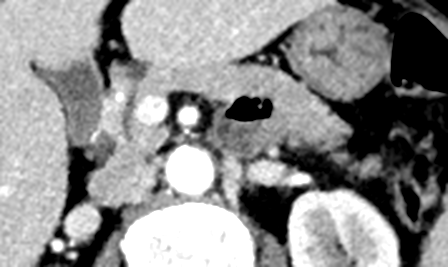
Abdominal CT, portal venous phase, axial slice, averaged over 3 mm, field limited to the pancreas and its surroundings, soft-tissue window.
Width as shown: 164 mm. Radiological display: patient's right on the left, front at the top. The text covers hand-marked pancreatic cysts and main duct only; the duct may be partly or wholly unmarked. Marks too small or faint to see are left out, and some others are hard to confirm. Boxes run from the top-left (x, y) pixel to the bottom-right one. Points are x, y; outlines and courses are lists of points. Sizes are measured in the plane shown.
Description: Pancreatic cystic lesion, about 9 by 8 mm in this plane. It measures about 20 HU, against about 110 HU in the tissue around it. It lies less than 1 mm from the main pancreatic duct on this image. A 25 mm stretch of the main pancreatic duct lies in the plane, about 4 mm in diameter. Position of the cyst: (128, 60) to (149, 79). The main duct runs through 128,136 130,104 138,83.
IMPRESSION: Cystic lesion in the pancreas. Main pancreatic duct up to about 4 mm in this view.